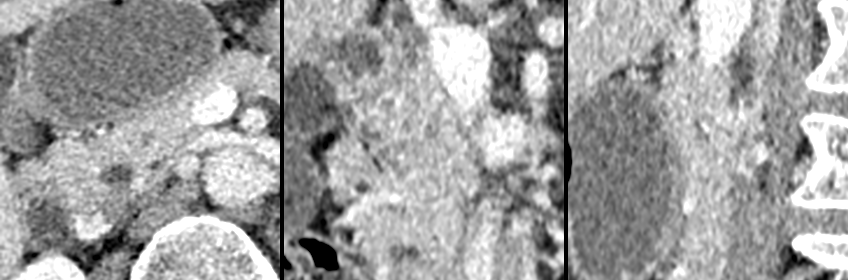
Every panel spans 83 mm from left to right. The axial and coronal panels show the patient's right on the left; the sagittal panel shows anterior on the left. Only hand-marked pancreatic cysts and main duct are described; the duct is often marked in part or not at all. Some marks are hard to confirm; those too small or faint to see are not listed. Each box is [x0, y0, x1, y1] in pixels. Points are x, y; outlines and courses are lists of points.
Abdominal CT, portal venous phase, three planes through a lesion (from the left: axial, coronal, sagittal), window level 50, width 300 HU.
- Lesion: Pancreatic cystic lesion, seen in three planes. Dimensions on these planes: 4 (transverse) x 4 (AP) x 5 (craniocaudal) mm.
- Position: Position of the cyst on the axial panel: (146, 137). Position of the cyst on the coronal panel: (429, 132). Cyst on the sagittal panel at [695, 123, 706, 140].
- Impression: Pancreatic cystic lesion, up to 5 mm.